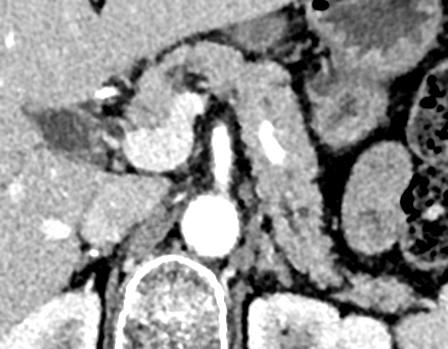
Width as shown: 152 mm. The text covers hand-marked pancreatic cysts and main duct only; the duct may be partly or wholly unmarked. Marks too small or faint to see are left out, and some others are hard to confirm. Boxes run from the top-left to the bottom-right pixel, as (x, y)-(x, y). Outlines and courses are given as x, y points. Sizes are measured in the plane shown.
Portal venous phase CT of the upper abdomen, transverse slice, soft-tissue window.
FINDINGS: The main pancreatic duct meets this plane in four places, about 3 mm in caliber. First duct segment: (172, 72). Second duct segment: (267, 103). Third duct segment at (289, 174). The fourth duct segment runs through (283, 201) (295, 230).
Impression: Main duct up to about 3 mm wide where seen.